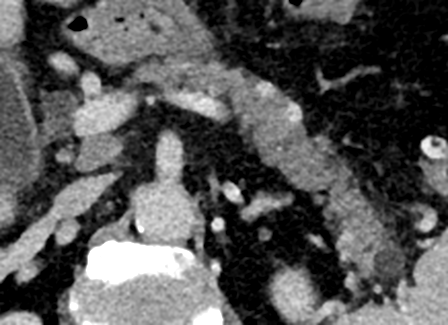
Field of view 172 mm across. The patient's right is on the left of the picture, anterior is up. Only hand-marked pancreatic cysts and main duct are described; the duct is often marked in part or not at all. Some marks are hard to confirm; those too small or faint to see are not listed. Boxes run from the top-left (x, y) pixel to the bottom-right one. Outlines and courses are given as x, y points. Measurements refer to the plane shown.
Portal venous phase CT of the upper abdomen, axial image, 3 mm slab, window level 50, width 250 HU.
Pancreatic cyst, about 13 by 12 mm in this plane. It measures about 5 HU. Position of the cyst: (374, 250) to (401, 280).